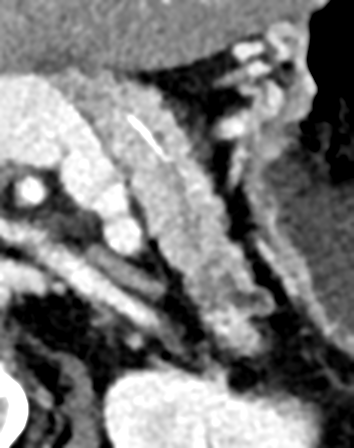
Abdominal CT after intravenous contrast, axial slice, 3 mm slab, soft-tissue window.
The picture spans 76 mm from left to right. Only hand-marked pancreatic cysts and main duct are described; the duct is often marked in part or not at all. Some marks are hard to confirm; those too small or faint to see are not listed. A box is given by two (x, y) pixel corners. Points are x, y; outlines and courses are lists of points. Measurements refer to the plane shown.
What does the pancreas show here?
Pancreatic cyst, about 7 by 4 mm in this plane. The main duct is cut in three separate segments on this slice, 2 to 5 mm in caliber. Cyst at (233, 291)-(262, 307). First duct segment at (158, 136). The second duct segment runs through (169, 168) (181, 190). Position of the third duct segment: (227, 280).